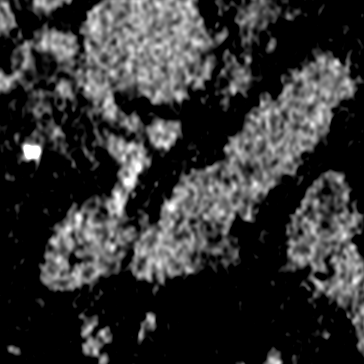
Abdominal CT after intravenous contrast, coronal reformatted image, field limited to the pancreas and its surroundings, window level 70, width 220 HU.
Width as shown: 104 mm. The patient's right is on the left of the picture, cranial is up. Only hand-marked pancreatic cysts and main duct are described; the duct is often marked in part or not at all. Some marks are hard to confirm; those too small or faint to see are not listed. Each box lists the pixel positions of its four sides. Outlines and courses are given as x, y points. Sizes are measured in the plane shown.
This plane shows two cystic lesions in the pancreas. From left to right on the picture: The first is about 1.1 x 1.0 cm. The second measures about 5 mm. The first measures about 10 HU. First cyst at left=204, top=229, right=236, bottom=265. Second cyst: (249, 168).